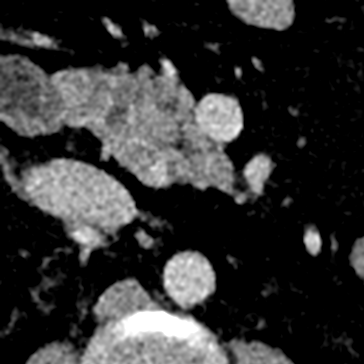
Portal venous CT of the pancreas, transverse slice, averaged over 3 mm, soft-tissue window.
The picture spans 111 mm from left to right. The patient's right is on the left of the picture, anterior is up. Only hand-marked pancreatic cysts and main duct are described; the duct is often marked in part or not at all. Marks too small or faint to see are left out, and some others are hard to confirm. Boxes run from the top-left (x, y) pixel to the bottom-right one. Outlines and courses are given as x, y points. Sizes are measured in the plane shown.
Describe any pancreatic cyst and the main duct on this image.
This slice shows a cyst in the pancreas, about 8 by 6 mm. Position of the cyst: (105, 104) to (127, 126).